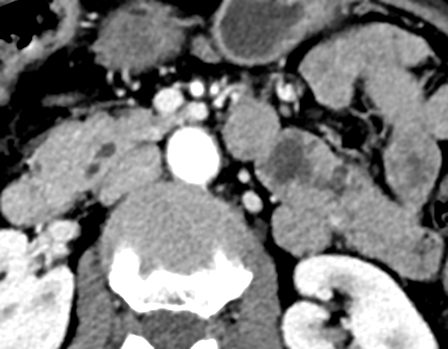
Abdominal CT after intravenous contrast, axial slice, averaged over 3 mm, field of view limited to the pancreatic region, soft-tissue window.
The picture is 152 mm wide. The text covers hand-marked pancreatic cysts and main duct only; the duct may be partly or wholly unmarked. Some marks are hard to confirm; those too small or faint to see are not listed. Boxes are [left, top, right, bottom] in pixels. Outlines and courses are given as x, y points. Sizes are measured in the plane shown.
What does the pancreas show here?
No pancreatic cyst is seen on this slice. The main duct crosses this plane, about 4 mm in caliber. Position of the main duct: (106, 150).